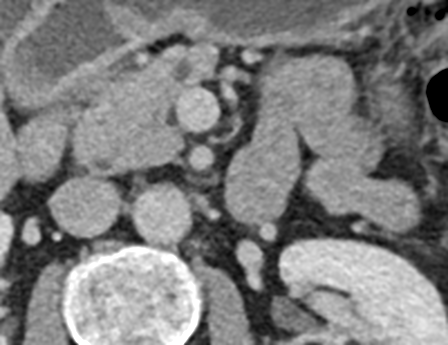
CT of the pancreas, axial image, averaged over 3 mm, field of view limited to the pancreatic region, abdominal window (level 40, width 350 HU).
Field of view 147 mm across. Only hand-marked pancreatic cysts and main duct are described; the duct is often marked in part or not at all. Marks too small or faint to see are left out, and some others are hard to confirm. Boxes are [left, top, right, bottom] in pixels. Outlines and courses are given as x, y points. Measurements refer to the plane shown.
There is a pancreatic cystic lesion, measuring about 4 mm on this slice. The main pancreatic duct is cut across, about 5 mm wide. Position of the cyst: (104, 165). Position of the main duct: (182, 70).